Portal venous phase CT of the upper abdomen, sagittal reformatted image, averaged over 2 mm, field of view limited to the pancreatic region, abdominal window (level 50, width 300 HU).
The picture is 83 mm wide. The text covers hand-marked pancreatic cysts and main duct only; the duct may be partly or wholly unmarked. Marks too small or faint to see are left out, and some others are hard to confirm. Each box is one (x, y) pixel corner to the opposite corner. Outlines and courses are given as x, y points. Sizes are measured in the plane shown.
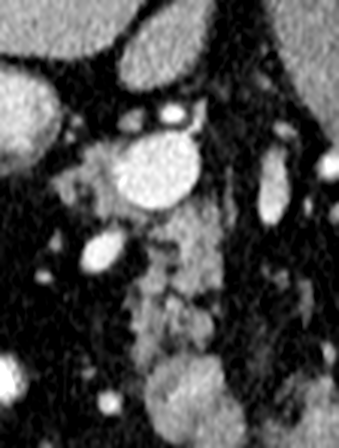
The main pancreatic duct is cut across, about 2 mm in caliber. Position of the main duct: (103, 175).